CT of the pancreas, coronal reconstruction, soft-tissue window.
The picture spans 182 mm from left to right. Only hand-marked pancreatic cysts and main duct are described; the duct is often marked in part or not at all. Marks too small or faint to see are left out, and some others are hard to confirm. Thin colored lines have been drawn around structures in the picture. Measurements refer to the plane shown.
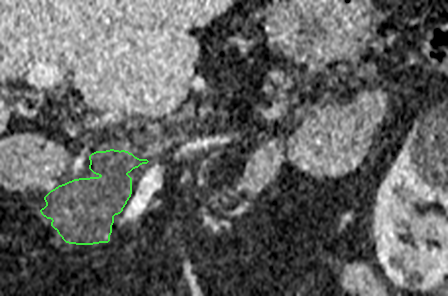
The structure outlined in green is a cystic lesion of the pancreas. A cystic lesion is seen in the pancreas; it measures about 4.7 x 2.7 cm here. Its attenuation is about 5 HU.